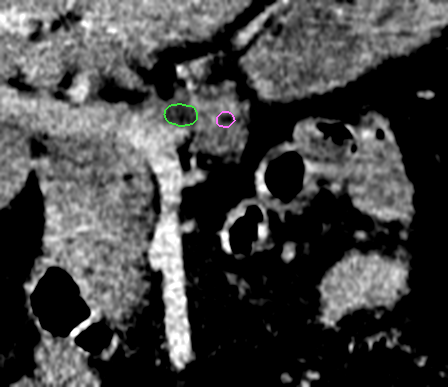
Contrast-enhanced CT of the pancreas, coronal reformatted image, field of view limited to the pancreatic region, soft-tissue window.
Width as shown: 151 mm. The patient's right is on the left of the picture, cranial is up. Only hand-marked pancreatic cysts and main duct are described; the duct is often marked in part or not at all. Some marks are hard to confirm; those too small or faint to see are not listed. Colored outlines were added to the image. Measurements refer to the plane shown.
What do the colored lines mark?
The green outline marks a pancreatic cyst. The pink outline marks the main pancreatic duct. Pancreatic cystic lesion, about 11 by 7 mm in this plane. It measures about -10 HU. The main pancreatic duct is cut across, about 4 mm wide.